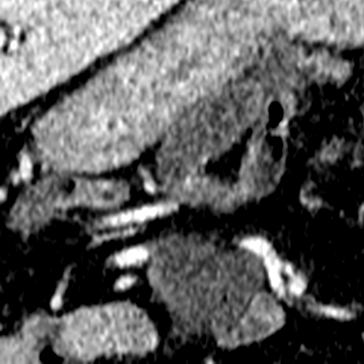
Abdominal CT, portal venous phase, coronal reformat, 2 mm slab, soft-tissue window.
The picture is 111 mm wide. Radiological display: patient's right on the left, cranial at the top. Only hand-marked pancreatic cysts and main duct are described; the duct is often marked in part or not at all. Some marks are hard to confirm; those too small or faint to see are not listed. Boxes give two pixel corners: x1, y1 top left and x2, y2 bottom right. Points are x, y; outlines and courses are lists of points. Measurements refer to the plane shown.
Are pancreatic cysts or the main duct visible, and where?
Pancreatic cyst, about 39 by 34 mm in this plane. It measures about 5 HU. Cyst at x1=153 y1=234 x2=268 y2=345.